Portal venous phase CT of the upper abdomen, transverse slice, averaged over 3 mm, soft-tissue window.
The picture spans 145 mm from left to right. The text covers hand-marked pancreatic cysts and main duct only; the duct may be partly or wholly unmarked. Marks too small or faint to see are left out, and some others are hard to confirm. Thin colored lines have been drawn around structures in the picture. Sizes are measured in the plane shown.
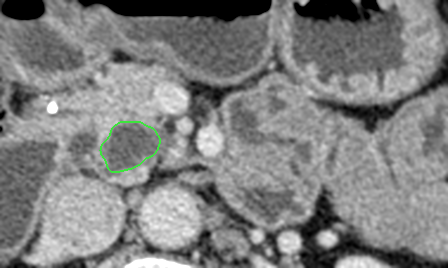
Findings: The green outline marks a pancreatic cyst. There is a pancreatic cyst, measuring about 1.9 x 1.4 cm on this slice. Its attenuation is about 15 HU.
Summary: Pancreatic cyst.